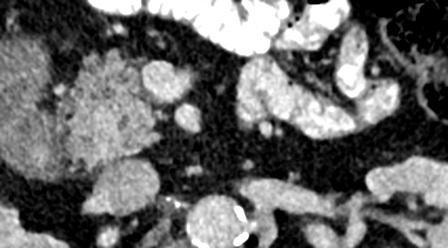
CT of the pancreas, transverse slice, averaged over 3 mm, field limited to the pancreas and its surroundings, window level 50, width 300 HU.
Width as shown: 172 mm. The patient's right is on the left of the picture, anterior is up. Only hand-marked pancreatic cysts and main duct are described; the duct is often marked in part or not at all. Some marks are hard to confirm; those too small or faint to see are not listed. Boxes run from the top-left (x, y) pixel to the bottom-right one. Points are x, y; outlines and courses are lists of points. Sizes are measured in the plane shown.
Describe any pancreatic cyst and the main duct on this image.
The main pancreatic duct is cut across, about 3 mm in caliber. Main duct at (123, 123).